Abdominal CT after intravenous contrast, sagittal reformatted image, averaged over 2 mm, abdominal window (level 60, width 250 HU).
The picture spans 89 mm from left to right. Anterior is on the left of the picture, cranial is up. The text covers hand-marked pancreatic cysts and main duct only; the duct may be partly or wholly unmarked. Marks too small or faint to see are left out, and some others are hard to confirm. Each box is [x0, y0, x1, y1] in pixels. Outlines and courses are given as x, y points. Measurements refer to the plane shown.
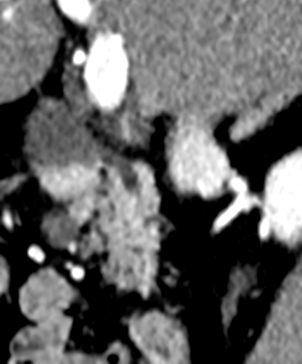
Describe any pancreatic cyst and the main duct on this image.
This plane shows a cyst in the pancreas, about 10 mm. Its attenuation is about 30 HU. Position of the cyst: [44, 217, 78, 249].